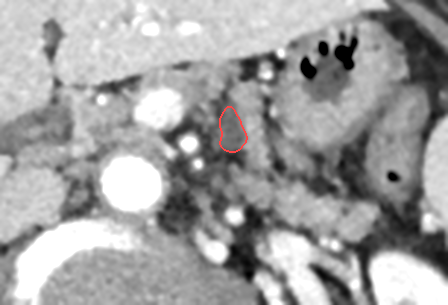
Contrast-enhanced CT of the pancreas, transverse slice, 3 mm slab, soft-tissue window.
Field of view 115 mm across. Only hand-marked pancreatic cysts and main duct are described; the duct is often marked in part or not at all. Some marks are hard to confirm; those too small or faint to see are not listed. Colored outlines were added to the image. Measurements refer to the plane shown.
The red outline marks a pancreatic cyst. There is a pancreatic cystic lesion, measuring about 11 by 6 mm on this slice.